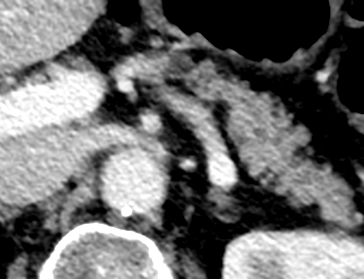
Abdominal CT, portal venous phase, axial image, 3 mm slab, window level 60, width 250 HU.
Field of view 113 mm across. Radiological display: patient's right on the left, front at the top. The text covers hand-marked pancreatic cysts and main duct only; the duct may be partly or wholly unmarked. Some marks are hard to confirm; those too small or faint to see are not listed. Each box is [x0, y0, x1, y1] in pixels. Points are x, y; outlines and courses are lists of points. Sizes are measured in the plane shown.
Description: There is a pancreatic cystic lesion, measuring about 7 by 6 mm on this slice. Cyst at [168, 57, 187, 77].
Conclusion: Cystic lesion in the pancreas.